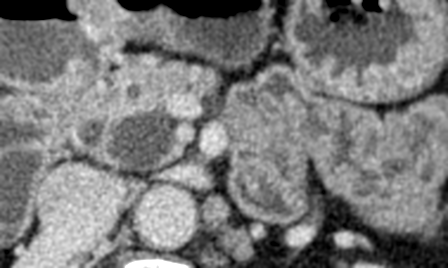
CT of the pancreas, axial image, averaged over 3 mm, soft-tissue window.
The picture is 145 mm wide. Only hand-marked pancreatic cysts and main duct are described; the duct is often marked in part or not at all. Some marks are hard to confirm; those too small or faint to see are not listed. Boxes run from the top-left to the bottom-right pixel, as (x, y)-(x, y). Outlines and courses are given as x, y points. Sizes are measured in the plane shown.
On this image: A cystic lesion is seen in the pancreas; it measures about 24 by 18 mm here. Its attenuation is about 5 HU; the surrounding tissue measures about 85 HU. The distance from it to the main pancreatic duct is about 5 mm. The main duct crosses this plane, about 4 mm wide. Position of the cyst: (107, 107)-(173, 168). Main duct: (133, 91).
Conclusion: Cystic lesion in the pancreas. Main duct up to about 4 mm wide where seen.